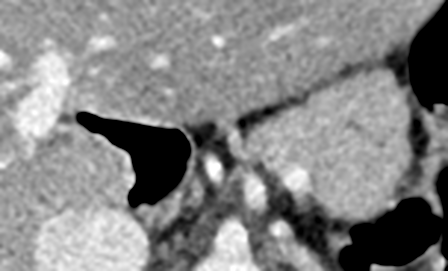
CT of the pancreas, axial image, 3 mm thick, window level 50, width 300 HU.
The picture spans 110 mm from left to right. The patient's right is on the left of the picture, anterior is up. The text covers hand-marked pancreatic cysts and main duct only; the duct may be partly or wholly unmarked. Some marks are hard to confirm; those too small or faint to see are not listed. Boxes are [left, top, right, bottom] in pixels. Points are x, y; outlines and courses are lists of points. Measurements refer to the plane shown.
On this image: This slice does not pass through a cyst. The main pancreatic duct is cut across, about 3 mm in caliber. Position of the main duct: (351, 124).
Impression: Main duct up to about 3 mm wide where seen.